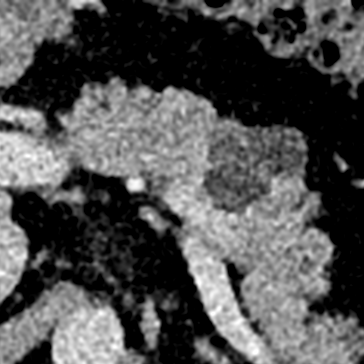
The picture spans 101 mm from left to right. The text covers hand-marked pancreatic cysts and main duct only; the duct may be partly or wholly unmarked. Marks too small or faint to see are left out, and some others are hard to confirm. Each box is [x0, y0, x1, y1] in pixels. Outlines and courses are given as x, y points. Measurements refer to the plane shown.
CT of the pancreas, axial image, window level 50, width 250 HU.
On this image: A cystic lesion is seen in the pancreas; it measures about 30 by 21 mm here. It measures about 10 HU. The edge of the cyst runs through 257,131 293,133 297,138 297,146 301,154 300,165 286,176 273,175 263,166 258,167 254,171 266,183 267,193 257,201 251,202 242,213 217,209 203,190 205,173 212,165 208,158 210,144 218,137 230,134 245,146.
Impression: Cystic lesion in the pancreas.